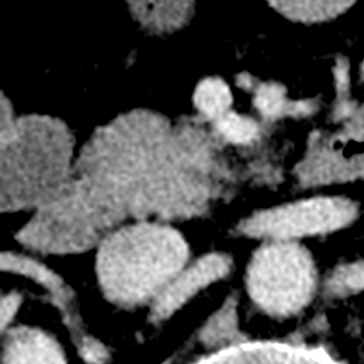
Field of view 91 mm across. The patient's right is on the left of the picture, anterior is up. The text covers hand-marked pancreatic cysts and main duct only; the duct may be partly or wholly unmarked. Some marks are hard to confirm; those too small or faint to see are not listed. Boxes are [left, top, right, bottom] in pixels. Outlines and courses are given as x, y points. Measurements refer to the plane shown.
Contrast-enhanced CT of the pancreas, transverse slice, averaged over 3 mm, field limited to the pancreas and its surroundings, window level 60, width 250 HU.
Findings: This slice shows a cystic lesion in the pancreas, about 10 by 4 mm. Outline of the cyst: 186,168 197,169 217,177 219,180 218,187 212,191 202,186 193,186 184,171.
Impression: Cystic lesion in the pancreas.